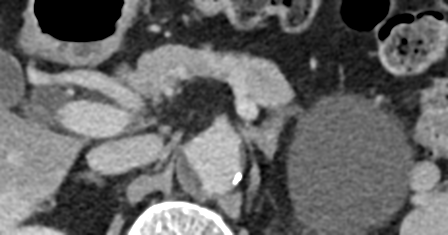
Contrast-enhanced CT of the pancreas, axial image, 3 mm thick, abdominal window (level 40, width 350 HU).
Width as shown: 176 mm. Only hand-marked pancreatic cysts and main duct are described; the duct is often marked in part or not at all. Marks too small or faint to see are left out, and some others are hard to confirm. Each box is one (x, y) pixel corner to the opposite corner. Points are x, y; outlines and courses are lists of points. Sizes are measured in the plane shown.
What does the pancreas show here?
No pancreatic cyst is seen on this slice. The main pancreatic duct is cut across, about 2 mm in diameter. Position of the main duct: (256, 72).